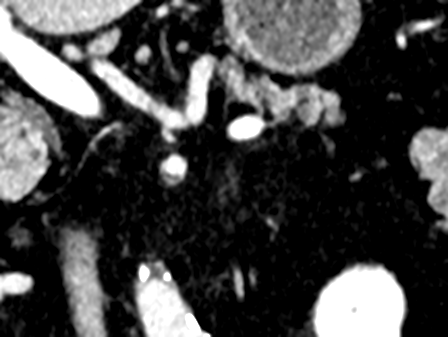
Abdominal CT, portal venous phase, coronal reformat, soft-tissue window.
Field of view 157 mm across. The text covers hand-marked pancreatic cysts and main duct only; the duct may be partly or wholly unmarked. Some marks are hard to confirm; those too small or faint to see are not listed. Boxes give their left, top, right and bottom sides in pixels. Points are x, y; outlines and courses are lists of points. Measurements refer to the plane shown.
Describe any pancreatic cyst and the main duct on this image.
There is a pancreatic cyst, measuring about 3 mm on this plane. Cyst: (303, 101).